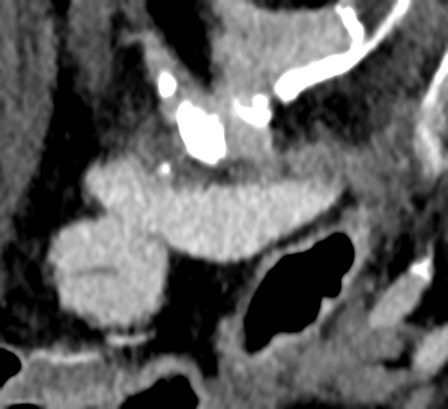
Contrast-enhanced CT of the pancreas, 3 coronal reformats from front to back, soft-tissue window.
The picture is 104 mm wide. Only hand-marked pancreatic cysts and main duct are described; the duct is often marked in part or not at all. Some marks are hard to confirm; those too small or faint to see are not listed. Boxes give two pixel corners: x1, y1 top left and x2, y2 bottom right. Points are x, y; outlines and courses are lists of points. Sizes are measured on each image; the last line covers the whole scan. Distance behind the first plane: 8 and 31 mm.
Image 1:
This plane does not pass through a cyst. The main duct can be followed for about 10 mm on this plane, about 2 mm in caliber. The main duct runs through 82,272 109,270.
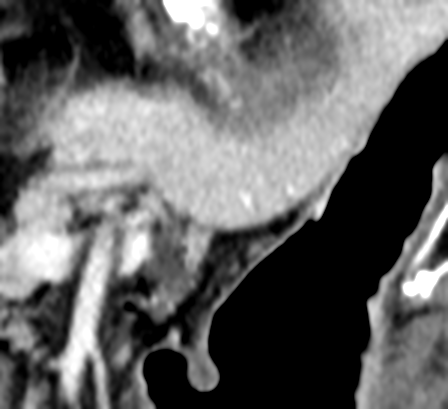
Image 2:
There is a pancreatic cyst, measuring about 17 by 10 mm on this plane. Position of the cyst: x1=143 y1=221 x2=187 y2=292.
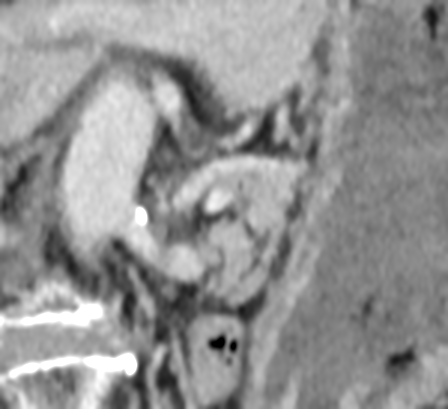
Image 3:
No pancreatic cyst is seen on this plane. The main duct crosses this plane, about 3 mm in diameter. Main duct: (257, 251).
IMPRESSION: The largest cyst measures up to 21 mm. The main duct measures up to about 3 mm.